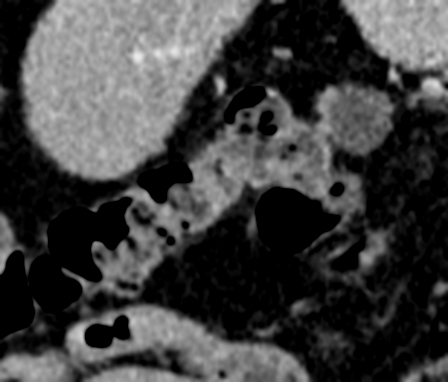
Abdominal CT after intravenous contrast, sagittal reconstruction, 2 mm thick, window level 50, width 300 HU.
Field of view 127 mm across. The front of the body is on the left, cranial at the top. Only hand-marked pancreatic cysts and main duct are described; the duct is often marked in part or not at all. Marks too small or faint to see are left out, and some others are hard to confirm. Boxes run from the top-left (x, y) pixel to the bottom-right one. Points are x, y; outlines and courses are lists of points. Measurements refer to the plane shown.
- Cysts: This plane shows a cyst in the pancreas, about 20 x 17 mm.
- Measurements: It measures about 5 HU.
- Position: Cyst at (329, 88) to (388, 156).
- Impression: Cyst in the pancreas.